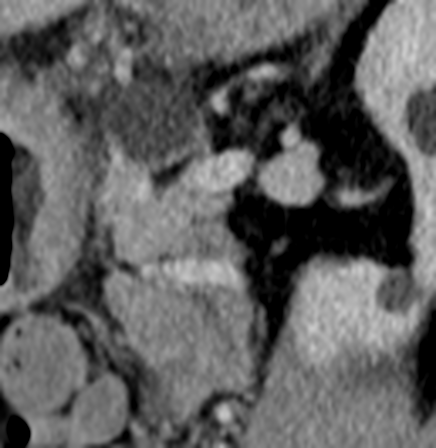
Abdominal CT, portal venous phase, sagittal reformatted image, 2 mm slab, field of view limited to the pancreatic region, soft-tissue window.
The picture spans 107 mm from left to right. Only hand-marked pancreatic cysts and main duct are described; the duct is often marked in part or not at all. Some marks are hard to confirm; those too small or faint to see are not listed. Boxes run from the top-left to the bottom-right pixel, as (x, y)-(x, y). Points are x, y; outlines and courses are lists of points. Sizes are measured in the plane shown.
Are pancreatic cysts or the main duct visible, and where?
This plane shows a cyst in the pancreas, about 25 by 20 mm. It measures about 5 HU. The edge of the cyst runs through (136, 81) (178, 82) (196, 96) (202, 109) (192, 120) (192, 124) (187, 131) (187, 140) (182, 146) (172, 150) (164, 157) (133, 165) (126, 158) (117, 138) (101, 121) (101, 114) (103, 101) (107, 95) (107, 87) (124, 86).